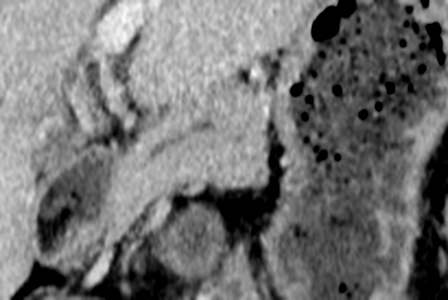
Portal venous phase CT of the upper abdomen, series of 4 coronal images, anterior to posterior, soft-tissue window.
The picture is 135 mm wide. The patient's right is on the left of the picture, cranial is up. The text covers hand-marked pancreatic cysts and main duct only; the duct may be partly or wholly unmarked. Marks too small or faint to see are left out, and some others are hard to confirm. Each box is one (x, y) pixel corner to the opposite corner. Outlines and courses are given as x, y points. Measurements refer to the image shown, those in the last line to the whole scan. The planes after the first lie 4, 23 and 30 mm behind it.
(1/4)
The main pancreatic duct meets this plane in three places, about 3 mm in caliber. Course of the first duct segment: 153,154 179,136. Second duct segment at (204, 124). Third duct segment at (237, 139).
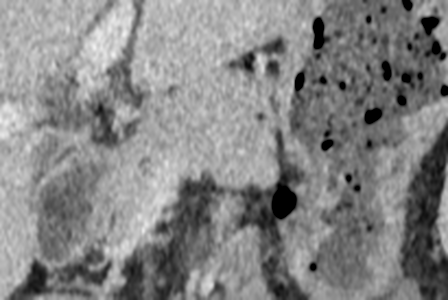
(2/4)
Pancreatic cystic lesion, about 3 mm in this plane. The main duct crosses this plane, about 3 mm in diameter. Cyst at (259, 115). Main duct at (145, 160).
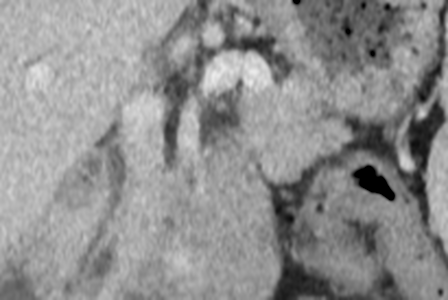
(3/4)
There is a pancreatic cystic lesion, measuring about 13 by 8 mm on this plane. Outline of the cyst: 107,247 110,247 113,250 114,262 107,271 104,281 101,284 95,284 79,276 77,273 77,264 91,262 99,252.
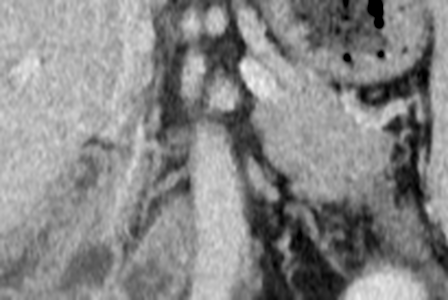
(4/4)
This plane shows a cystic lesion in the pancreas, about 20 x 13 mm. The main duct crosses this plane, about 2 mm in diameter. Outline of the cyst: 100,244 107,245 114,257 113,263 102,285 96,288 89,288 81,285 71,294 60,291 58,289 57,281 69,258 79,248. Main duct at (308, 139).
Conclusion: The largest cystic lesion measures up to 24 mm. Main pancreatic duct up to about 3 mm.